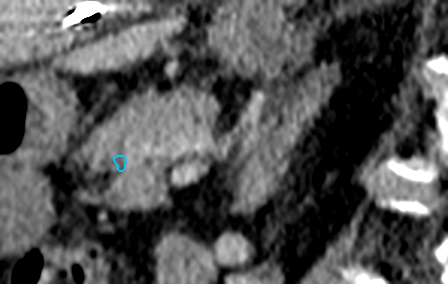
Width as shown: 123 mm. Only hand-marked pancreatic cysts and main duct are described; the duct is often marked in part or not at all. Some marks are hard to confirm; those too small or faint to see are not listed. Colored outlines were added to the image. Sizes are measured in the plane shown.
Portal venous CT of the pancreas, sagittal reformatted image, averaged over 2 mm, field of view limited to the pancreatic region, soft-tissue window.
On this image: The structure outlined in blue is the main pancreatic duct. No pancreatic cyst is seen on this plane. The main duct crosses this plane, about 3 mm in caliber.
Impression: Main pancreatic duct up to about 3 mm in this view.